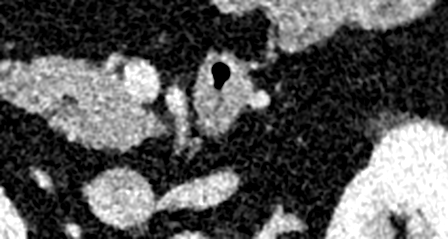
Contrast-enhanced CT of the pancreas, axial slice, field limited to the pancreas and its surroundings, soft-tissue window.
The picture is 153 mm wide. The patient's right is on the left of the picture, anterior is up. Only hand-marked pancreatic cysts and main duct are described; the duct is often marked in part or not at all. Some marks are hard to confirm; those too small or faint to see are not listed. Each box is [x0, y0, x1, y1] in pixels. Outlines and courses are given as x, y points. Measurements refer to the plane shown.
Description: There is a pancreatic cyst, measuring about 8 x 7 mm on this slice. It measures about 45 HU. Cyst: [56, 101, 78, 119].
IMPRESSION: Pancreatic cyst.